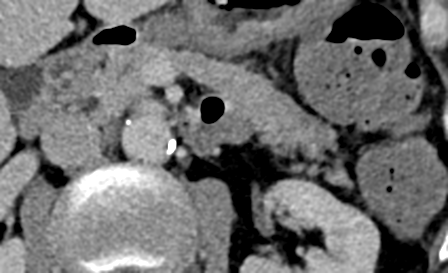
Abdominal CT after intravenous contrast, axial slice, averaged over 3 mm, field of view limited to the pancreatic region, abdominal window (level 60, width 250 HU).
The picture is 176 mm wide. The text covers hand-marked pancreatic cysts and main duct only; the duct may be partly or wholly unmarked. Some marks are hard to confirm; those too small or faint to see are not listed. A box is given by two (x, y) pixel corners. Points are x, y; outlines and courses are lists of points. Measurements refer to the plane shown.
No pancreatic cyst is seen on this slice. The main pancreatic duct runs in this plane for about 8 mm, about 2 mm in caliber. Course of the main duct: (124, 71) (132, 61).